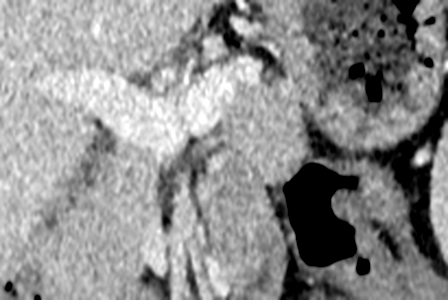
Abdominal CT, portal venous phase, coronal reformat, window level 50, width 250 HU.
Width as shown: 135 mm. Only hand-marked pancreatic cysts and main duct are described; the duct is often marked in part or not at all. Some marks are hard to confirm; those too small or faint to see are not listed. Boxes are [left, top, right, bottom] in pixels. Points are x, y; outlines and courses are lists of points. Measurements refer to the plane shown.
Description: This plane does not pass through a cyst. The main duct crosses this plane, about 2 mm wide. Position of the main duct: (130, 171).
IMPRESSION: Main pancreatic duct up to about 2 mm in this view.